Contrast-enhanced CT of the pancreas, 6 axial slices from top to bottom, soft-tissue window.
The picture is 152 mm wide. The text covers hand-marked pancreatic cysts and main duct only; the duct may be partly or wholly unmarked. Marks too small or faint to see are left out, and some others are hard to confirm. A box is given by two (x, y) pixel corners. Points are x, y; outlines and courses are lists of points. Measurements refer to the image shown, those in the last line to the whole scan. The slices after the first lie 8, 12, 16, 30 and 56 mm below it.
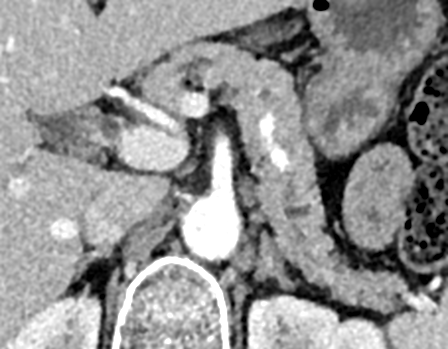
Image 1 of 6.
This slice shows a cyst in the pancreas, about 7 x 4 mm. The main duct is cut in five separate segments on this slice, about 3 mm in caliber. Cyst at (287, 206)-(307, 216). The first duct segment runs through (180, 69) (210, 61). Position of the second duct segment: (264, 95). Position of the third duct segment: (290, 190). Position of the fourth duct segment: (300, 234). Fifth duct segment at (306, 254).
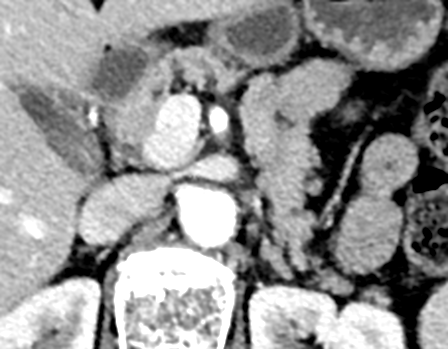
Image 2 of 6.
No pancreatic cyst is seen on this slice. The main pancreatic duct is cut across, about 3 mm in caliber. Main duct: (157, 92).
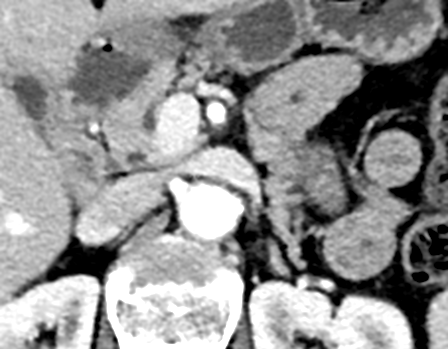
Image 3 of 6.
This slice does not pass through a cyst. The main duct crosses this plane, about 4 mm in diameter. Position of the main duct: (149, 123).
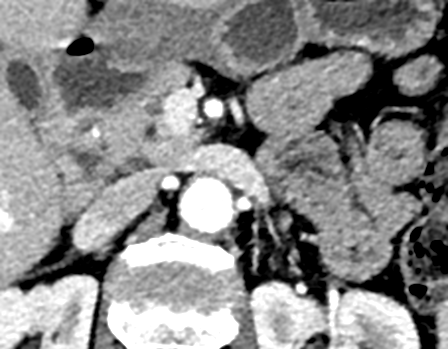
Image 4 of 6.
This slice does not pass through a cyst. The main pancreatic duct is cut across, about 4 mm in diameter. Position of the main duct: (150, 131).
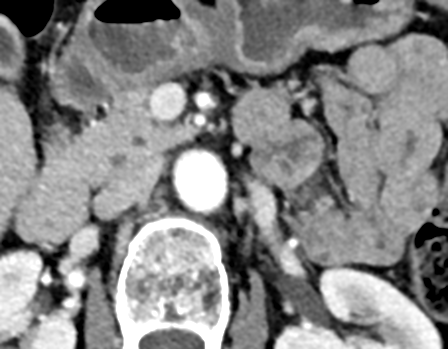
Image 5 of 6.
This slice does not pass through a cyst. The main pancreatic duct is cut across, about 3 mm in diameter. Position of the main duct: (137, 140).
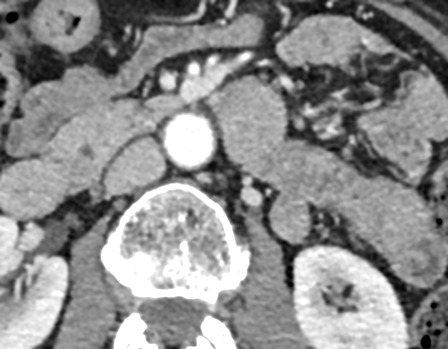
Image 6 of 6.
This slice does not pass through a cyst. The main duct crosses this plane, about 4 mm wide. Main duct at (86, 150).
Conclusion: Pancreatic cyst, up to 8 mm. The main duct measures up to about 4 mm.